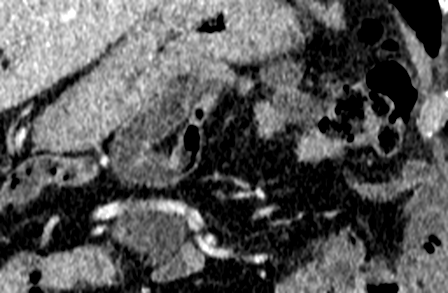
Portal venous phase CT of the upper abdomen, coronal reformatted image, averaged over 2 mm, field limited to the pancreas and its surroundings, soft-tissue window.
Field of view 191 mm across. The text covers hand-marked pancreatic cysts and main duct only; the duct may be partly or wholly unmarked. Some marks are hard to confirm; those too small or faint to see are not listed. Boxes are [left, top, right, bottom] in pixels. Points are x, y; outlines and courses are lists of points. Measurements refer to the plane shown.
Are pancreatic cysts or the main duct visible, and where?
A cyst is seen in the pancreas; it measures about 3.3 x 2.5 cm here. The edge of the cyst runs through 129,203 137,203 141,208 156,209 164,213 181,214 187,222 186,239 188,242 184,244 170,259 160,265 153,266 143,264 139,254 139,249 130,245 132,240 131,238 124,235 117,228 117,215 124,209 124,205.